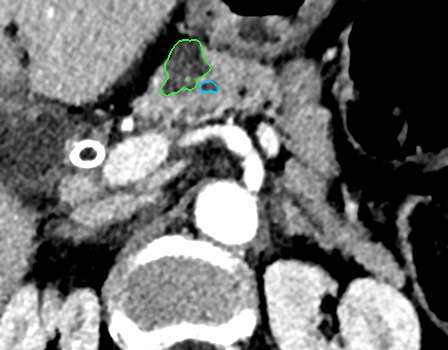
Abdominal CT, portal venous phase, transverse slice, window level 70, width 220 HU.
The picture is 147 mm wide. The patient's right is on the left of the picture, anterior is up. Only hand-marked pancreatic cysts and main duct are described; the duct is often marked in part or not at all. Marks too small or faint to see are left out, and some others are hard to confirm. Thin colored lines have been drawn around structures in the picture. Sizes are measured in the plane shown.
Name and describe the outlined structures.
The structure outlined in green is a cystic lesion of the pancreas. The blue outline marks the main pancreatic duct. This slice shows a cyst in the pancreas, about 20 by 14 mm. It measures about 25 HU. The main pancreatic duct is cut across, about 3 mm in diameter.